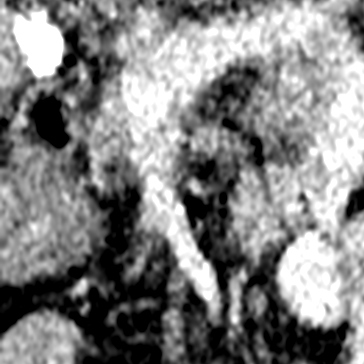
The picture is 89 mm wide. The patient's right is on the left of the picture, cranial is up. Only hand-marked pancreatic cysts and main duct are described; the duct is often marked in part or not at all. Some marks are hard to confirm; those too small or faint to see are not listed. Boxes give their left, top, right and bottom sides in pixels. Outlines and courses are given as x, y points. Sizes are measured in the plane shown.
Portal venous phase CT of the upper abdomen, coronal reformat, abdominal window (level 50, width 250 HU).
- Cysts: A cystic lesion is seen in the pancreas; it measures about 8 mm here.
- Measurements: It measures about 15 HU.
- Position: The edge of the cyst runs through (117, 152) (124, 153) (135, 172) (135, 177) (127, 184) (112, 184) (103, 172) (106, 163).
- Impression: Pancreatic cystic lesion.